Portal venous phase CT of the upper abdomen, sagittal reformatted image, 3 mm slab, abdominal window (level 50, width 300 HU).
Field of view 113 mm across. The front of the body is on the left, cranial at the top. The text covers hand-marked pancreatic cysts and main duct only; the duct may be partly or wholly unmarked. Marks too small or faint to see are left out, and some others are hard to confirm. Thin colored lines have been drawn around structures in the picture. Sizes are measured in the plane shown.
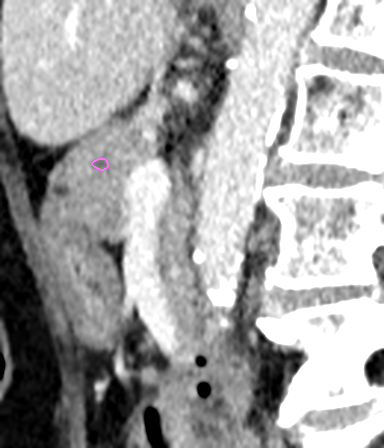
Findings: The pink outline marks the main pancreatic duct. No pancreatic cyst is seen on this plane. The main duct crosses this plane, about 2 mm in caliber.
IMPRESSION: Main pancreatic duct up to about 2 mm in this view.